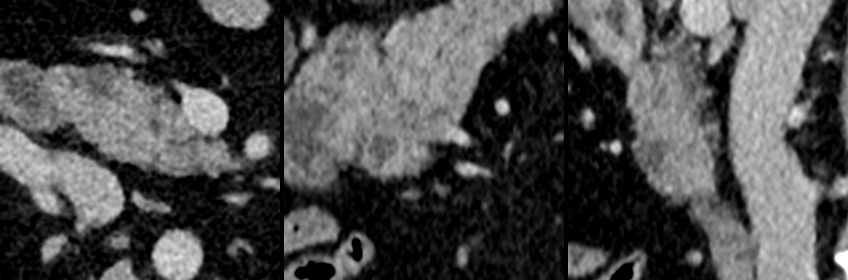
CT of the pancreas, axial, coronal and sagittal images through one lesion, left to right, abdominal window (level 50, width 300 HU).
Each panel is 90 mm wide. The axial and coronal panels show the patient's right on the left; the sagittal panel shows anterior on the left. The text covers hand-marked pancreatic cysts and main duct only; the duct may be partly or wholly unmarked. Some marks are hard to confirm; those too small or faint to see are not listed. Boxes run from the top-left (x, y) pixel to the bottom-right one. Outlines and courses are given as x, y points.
Findings: All three panels show a cystic lesion in the pancreas. Here it spans about 9 mm from side to side, 10 mm from front to back and 11 mm from top to bottom. It measures about 10 HU. The edge of the cyst on the axial panel runs through 94,68 108,73 111,84 110,97 94,95 86,85 87,72. The edge of the cyst on the coronal panel runs through 378,133 385,136 391,136 395,140 393,150 381,159 369,151 369,146 375,135. The edge of the cyst on the sagittal panel runs through 643,138 651,141 661,139 662,141 664,158 657,170 654,170 653,166 642,155 636,152 636,147.
IMPRESSION: Pancreatic cystic lesion, up to 11 mm.